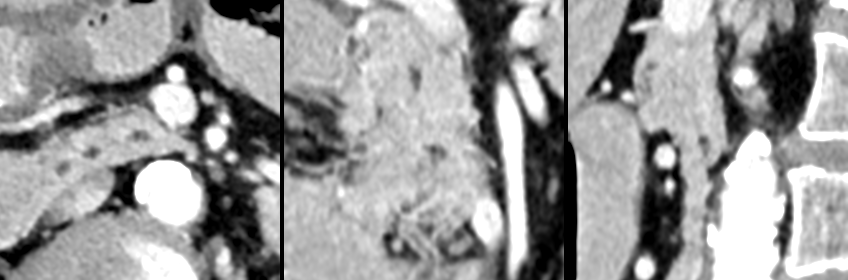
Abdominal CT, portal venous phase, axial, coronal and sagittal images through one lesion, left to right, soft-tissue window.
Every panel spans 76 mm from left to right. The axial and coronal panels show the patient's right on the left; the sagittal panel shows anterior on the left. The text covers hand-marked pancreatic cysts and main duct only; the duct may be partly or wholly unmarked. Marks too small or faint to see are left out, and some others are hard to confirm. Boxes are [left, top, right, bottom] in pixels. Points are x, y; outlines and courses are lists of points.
Description: The three planes cross in a pancreatic cystic lesion. On these planes it measures about 6 mm transverse, 4 mm anteroposterior and 7 mm craniocaudal. The main duct can be seen on the axial, coronal and sagittal panels, about 3 mm in caliber. At its closest the lesion is about 9 mm from the main duct. Position of the cyst on the axial panel: [129, 130, 149, 142]. Cyst on the coronal panel: [425, 142, 446, 163]. Cyst on the sagittal panel at [697, 130, 711, 154].
Summary: Pancreatic cystic lesion, up to 7 mm.